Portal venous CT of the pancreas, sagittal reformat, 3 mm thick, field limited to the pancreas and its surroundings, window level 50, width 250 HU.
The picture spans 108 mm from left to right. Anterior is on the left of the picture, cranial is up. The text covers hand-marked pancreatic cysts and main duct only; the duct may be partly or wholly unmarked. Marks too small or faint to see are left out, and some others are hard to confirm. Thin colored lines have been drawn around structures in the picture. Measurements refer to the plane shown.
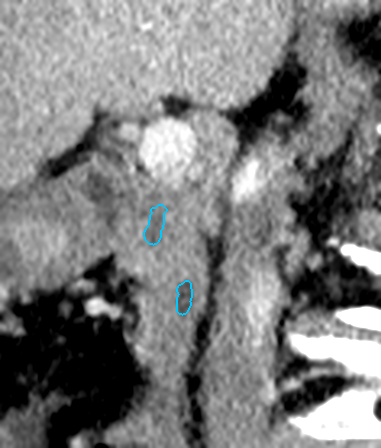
On this image: The structure outlined in blue is the main pancreatic duct. This plane does not pass through a cyst. The main duct is cut in two separate segments on this plane, 4 to 8 mm in caliber.
IMPRESSION: Main pancreatic duct up to about 8 mm in this view.